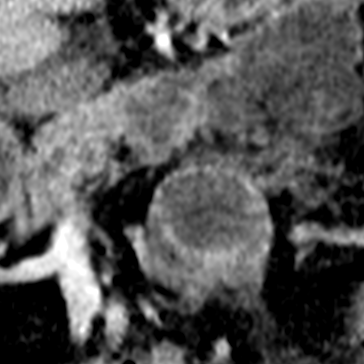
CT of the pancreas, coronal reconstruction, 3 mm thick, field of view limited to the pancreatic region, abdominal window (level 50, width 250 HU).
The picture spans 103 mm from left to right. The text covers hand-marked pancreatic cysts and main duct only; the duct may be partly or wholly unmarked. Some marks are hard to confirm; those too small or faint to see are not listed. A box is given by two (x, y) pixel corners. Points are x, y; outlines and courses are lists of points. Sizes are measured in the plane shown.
{"cysts": "Pancreatic cyst, about 16 x 14 mm in this plane.", "measurements": "Its attenuation is about 30 HU; the surrounding tissue measures about 65 HU.", "main duct": "The main duct can be followed for about 11 mm on this plane, about 4 mm in caliber.", "position": "Position of the cyst: (126, 91)-(183, 140). Course of the main duct: (45, 171) (64, 150).", "impression": "Cyst in the pancreas. Main duct up to about 4 mm wide where seen."}